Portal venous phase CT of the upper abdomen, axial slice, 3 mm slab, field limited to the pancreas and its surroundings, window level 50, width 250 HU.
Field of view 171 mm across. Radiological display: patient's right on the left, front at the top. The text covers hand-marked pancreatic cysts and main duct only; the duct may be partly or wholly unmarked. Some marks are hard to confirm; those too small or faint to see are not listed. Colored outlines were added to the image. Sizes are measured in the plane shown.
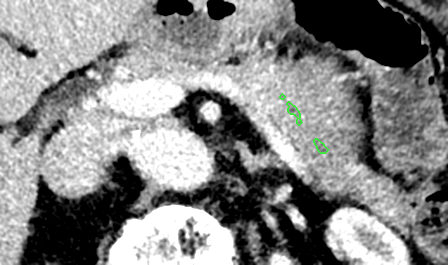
- Outlines: The structure outlined in green is the main pancreatic duct.
- Cysts: No pancreatic cyst is seen on this slice.
- Main duct: The main duct is cut in two separate segments on this slice, about 3 mm wide.
- Impression: Main pancreatic duct up to about 3 mm in this view.